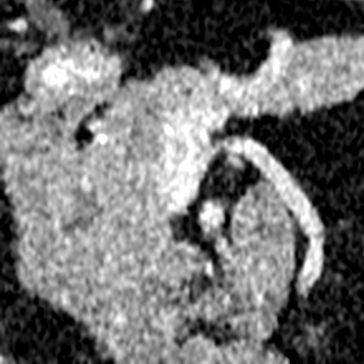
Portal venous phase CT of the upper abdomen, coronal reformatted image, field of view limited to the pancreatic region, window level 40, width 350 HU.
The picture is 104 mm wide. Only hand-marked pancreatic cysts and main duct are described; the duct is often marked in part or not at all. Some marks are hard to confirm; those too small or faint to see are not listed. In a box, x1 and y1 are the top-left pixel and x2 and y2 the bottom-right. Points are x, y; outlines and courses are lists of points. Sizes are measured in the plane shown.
This plane shows three cystic areas. They are listed from left to right, the upper first where one lies above another. The first measures about 6 by 4 mm. The second measures about 5 mm. The third measures about 4 mm. The first and second are parts of one lesion that join on other planes. First area: x1=74 y1=192 x2=94 y2=205. Second area: x1=71 y1=216 x2=88 y2=227. Third area at (136, 129).